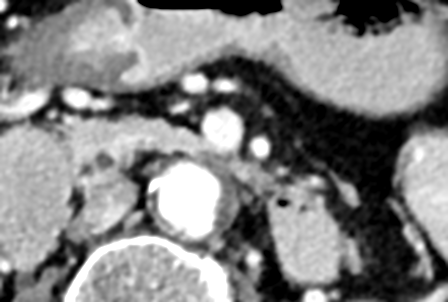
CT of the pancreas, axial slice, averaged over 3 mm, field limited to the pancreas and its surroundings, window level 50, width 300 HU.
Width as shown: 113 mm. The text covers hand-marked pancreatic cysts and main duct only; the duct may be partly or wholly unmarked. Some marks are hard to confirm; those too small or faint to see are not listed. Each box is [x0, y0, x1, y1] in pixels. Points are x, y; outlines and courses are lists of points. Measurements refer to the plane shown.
{"cysts": "This slice does not pass through a cyst.", "main duct": "The main pancreatic duct is cut across, about 4 mm in caliber.", "position": "Position of the main duct: (103, 160).", "impression": "Main pancreatic duct up to about 4 mm in this view."}